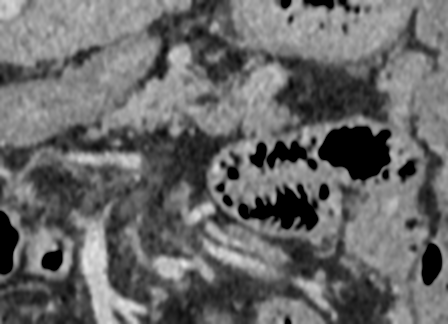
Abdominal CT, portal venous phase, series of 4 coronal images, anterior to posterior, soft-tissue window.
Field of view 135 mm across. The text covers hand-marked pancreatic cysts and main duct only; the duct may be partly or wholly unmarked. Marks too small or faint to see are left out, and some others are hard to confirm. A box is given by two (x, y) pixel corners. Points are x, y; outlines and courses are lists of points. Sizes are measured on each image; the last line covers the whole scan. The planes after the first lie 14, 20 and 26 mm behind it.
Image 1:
A cyst is seen in the pancreas; it measures about 4 mm here. Position of the cyst: (154, 104).
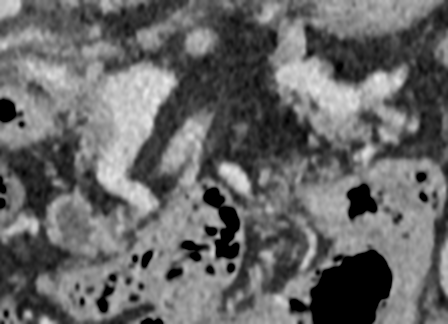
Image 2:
Pancreatic cyst, about 1.5 x 1.0 cm in this plane. Cyst: (56, 207)-(91, 253).
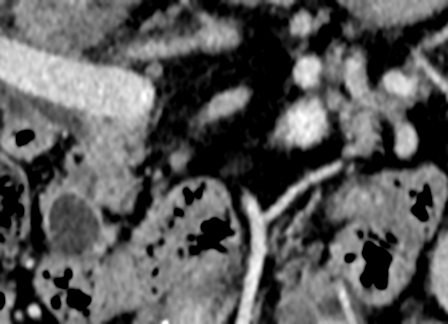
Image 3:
There is a pancreatic cyst, measuring about 19 by 15 mm on this plane. Its attenuation is about 5 HU. Cyst at (49, 194)-(99, 257).
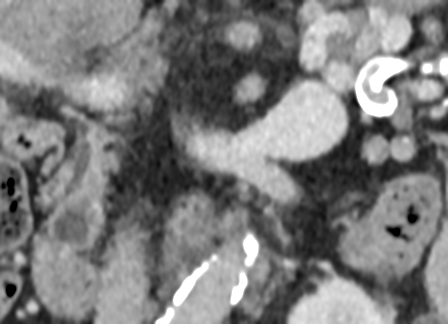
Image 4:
A cyst is seen in the pancreas; it measures about 1.2 x 1.0 cm here. Position of the cyst: (54, 208)-(88, 247).
Impression: Two cystic lesions of the pancreas, the largest 20 mm.